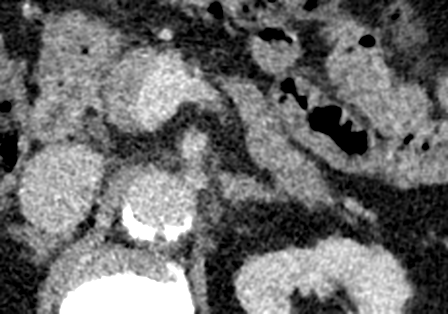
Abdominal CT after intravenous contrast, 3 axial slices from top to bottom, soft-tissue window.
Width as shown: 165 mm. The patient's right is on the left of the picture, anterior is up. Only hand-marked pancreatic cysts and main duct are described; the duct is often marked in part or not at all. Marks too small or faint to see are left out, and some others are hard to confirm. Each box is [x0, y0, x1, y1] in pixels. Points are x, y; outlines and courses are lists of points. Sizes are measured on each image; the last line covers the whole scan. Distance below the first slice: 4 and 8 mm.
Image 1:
There is a pancreatic cystic lesion, measuring about 7 x 6 mm on this slice. Cyst at [119, 114, 137, 130].
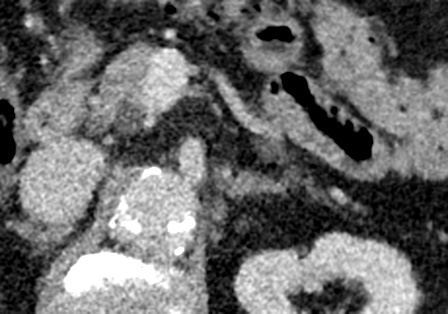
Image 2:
Pancreatic cystic lesion, about 14 x 12 mm in this plane. The edge of the cyst runs through 121,100 124,100 131,105 139,106 145,111 145,118 141,128 134,133 123,133 119,131 115,125 115,114.
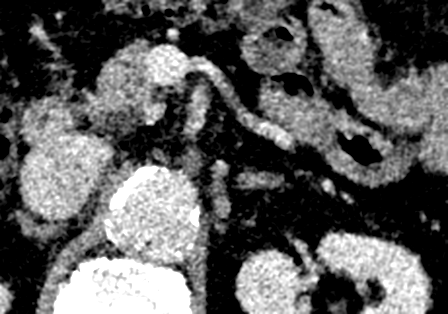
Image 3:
A cystic lesion is seen in the pancreas; it measures about 9 x 7 mm here. Outline of the cyst: 129,107 132,107 140,112 143,117 141,121 131,126 127,125 121,113.
Conclusion: Pancreatic cystic lesion, up to 14 mm.